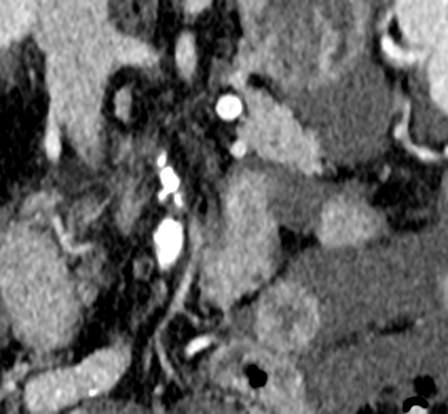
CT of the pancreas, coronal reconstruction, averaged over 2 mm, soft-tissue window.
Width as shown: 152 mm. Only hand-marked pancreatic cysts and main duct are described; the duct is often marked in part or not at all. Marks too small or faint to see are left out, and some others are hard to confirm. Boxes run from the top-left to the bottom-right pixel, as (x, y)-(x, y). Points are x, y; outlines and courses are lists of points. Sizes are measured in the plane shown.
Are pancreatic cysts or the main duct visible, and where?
This plane does not pass through a cyst. The main pancreatic duct is cut across, about 3 mm wide. Main duct at (275, 143).